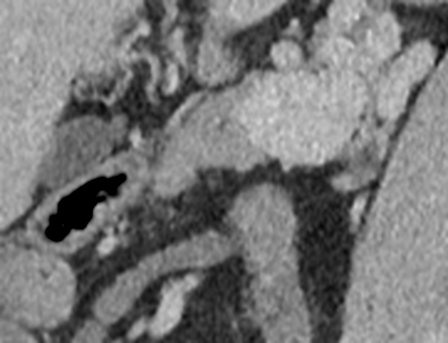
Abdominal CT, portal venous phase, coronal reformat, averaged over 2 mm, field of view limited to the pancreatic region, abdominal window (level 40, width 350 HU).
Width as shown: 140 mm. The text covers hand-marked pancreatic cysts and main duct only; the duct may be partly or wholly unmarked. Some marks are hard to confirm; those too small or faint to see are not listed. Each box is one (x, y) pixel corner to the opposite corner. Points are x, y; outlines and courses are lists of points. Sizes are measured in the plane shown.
Findings: Pancreatic cystic lesion, about 12 x 7 mm in this plane. Its attenuation is about 5 HU; the surrounding tissue measures about 45 HU. The main duct crosses this plane, about 3 mm in caliber. The edge of the cyst runs through 372,137 375,140 378,161 360,170 351,169 349,166 350,161. Main duct at (225, 119).
Summary: Pancreatic cystic lesion. Main duct up to about 3 mm wide where seen.